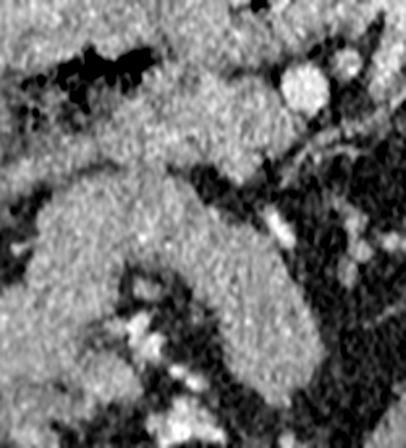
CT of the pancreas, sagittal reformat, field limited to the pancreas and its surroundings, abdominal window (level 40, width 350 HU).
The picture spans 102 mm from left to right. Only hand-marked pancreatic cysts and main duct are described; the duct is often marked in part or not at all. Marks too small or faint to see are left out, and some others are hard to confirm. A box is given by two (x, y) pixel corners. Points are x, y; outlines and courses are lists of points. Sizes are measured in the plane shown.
There is a pancreatic cyst, measuring about 3 mm on this plane. Cyst: (191, 140).